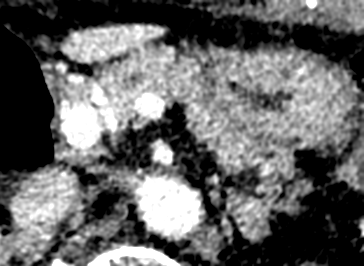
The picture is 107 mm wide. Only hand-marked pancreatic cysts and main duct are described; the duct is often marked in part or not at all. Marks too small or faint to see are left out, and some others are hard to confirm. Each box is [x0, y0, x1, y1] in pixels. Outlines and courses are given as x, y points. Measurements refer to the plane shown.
Portal venous CT of the pancreas, transverse slice, field limited to the pancreas and its surroundings, soft-tissue window.
FINDINGS: This slice shows a cystic lesion in the pancreas, about 9 x 8 mm. It measures about 0 HU. The main duct crosses this plane, about 2 mm in caliber. The edge of the cyst runs through 251,164 257,164 260,167 263,179 262,183 255,189 249,189 233,178 233,173 236,169. Main duct at (133, 78).
Impression: Pancreatic cystic lesion. Main duct up to about 2 mm wide where seen.